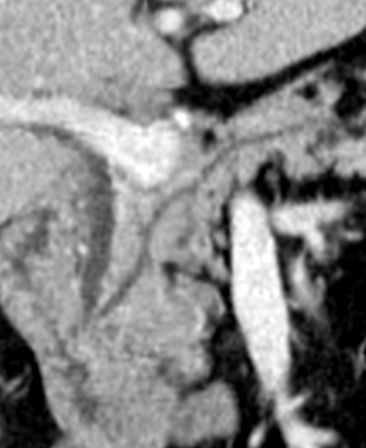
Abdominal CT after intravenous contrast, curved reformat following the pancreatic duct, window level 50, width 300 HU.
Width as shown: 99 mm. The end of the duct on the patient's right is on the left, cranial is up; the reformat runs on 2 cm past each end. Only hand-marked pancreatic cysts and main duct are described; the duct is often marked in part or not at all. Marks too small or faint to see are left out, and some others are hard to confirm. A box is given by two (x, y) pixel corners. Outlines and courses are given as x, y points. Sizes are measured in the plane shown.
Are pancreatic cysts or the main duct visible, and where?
Pancreatic cystic lesion, about 8 x 7 mm in this plane. It measures about 10 HU, against about 70 HU in the tissue around it. It lies about 4 mm from the main duct. The longest visible stretch of the main duct spans about 40 mm, with three further segments on this reformat; it is about 3 mm wide. Cyst at (316, 121)-(340, 149). The first duct segment runs through (73, 332) (98, 315) (127, 283) (145, 257). Second duct segment at (144, 232). The third duct segment runs through (156, 215) (163, 206). Course of the fourth duct segment: (178, 193) (204, 175) (226, 152) (265, 137) (294, 128).